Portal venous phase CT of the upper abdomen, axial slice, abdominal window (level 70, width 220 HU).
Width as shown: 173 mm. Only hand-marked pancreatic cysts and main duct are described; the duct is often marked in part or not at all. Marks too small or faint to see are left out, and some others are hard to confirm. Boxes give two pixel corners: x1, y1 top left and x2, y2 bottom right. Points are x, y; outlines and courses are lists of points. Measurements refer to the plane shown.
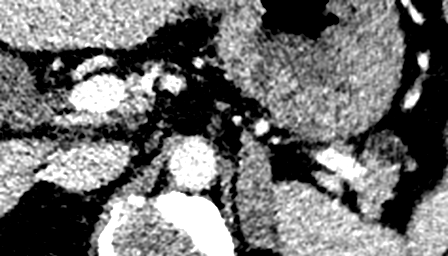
Description: Pancreatic cyst, about 17 by 14 mm in this plane. It measures about 15 HU. The edge of the cyst runs through 383,131 389,131 406,147 407,152 402,161 380,165 366,148 365,144 369,136.
Impression: 17 mm cyst in the pancreas.